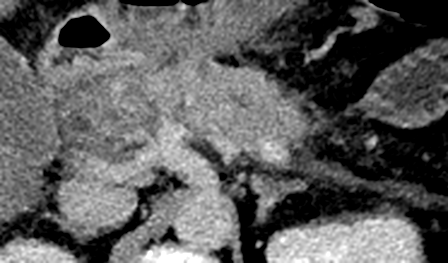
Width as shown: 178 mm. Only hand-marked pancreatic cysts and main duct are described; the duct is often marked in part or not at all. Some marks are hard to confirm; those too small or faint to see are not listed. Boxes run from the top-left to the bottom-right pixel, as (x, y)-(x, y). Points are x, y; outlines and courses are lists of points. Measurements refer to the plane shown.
Contrast-enhanced CT of the pancreas, transverse slice, 3 mm thick, window level 60, width 250 HU.
Description: No pancreatic cyst is seen on this slice. The main pancreatic duct is cut across, about 2 mm in caliber. Main duct: (241, 101).
Conclusion: Main duct up to about 2 mm wide where seen.